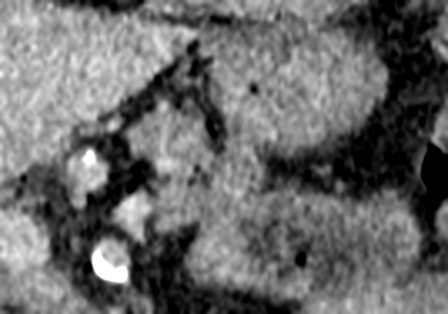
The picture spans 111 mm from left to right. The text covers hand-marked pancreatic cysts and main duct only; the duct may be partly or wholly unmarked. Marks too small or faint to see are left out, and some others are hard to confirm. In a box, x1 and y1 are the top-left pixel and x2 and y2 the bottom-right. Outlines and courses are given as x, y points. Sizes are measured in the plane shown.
Portal venous phase CT of the upper abdomen, coronal reformatted image, window level 50, width 250 HU.
FINDINGS: This plane shows a cystic lesion in the pancreas, about 7 by 5 mm. Position of the cyst: x1=189 y1=167 x2=210 y2=191.
IMPRESSION: Pancreatic cystic lesion, up to 7 mm.